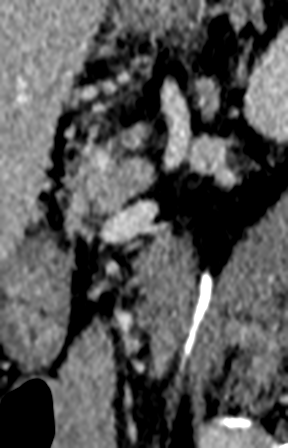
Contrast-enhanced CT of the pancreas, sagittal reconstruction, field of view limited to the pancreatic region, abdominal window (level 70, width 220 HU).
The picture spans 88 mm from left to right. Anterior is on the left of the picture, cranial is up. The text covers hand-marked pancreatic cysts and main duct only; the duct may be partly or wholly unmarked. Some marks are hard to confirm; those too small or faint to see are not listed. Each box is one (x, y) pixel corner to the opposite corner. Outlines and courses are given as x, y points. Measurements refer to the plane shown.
Pancreatic cystic lesion, about 4 mm in this plane. Cyst at (91, 210).